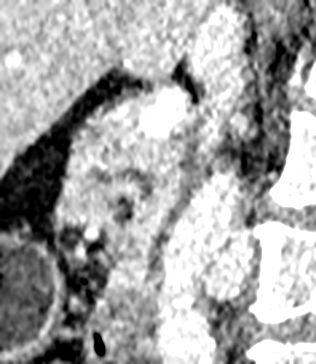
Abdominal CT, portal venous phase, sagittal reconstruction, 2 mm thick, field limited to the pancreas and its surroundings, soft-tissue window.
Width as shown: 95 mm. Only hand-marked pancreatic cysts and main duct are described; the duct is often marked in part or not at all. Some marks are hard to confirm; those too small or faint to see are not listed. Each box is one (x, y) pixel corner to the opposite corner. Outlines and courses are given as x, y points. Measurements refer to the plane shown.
Pancreatic cystic lesion, about 9 x 5 mm in this plane. The distance from it to the main pancreatic duct is about 6 mm. The main duct crosses this plane, about 3 mm in caliber. The edge of the cyst runs through 121,196 127,197 132,202 133,212 130,220 122,225 115,219 116,205. Main duct at (101, 177).